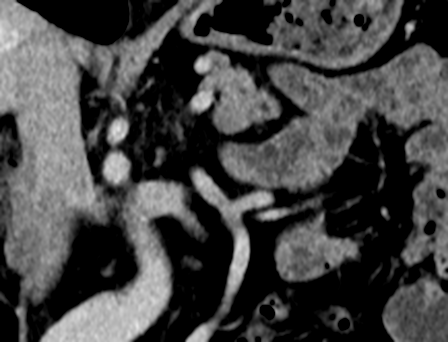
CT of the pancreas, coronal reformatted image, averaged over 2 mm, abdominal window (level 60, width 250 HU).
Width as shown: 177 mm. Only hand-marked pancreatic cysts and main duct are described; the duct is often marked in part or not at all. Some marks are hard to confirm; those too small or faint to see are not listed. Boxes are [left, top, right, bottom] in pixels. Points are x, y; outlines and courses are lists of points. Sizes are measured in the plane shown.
Findings: This plane does not pass through a cyst. The main duct crosses this plane, about 3 mm in diameter. Main duct at (244, 92).
Impression: Main pancreatic duct up to about 3 mm in this view.